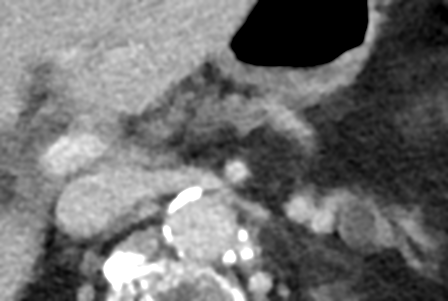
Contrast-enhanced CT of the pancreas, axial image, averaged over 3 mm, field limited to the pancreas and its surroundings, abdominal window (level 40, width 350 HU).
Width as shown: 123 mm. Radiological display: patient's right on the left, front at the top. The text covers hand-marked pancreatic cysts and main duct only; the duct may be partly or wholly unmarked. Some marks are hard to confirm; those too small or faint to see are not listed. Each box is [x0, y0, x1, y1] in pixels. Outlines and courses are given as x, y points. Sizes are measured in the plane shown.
A cyst is seen in the pancreas; it measures about 15 by 10 mm here. It measures about 5 HU. Cyst at [342, 203, 377, 254].